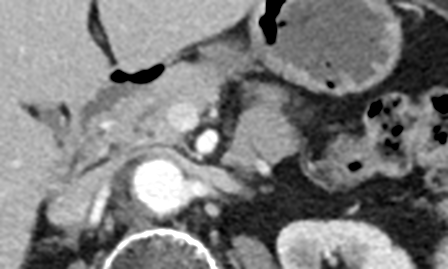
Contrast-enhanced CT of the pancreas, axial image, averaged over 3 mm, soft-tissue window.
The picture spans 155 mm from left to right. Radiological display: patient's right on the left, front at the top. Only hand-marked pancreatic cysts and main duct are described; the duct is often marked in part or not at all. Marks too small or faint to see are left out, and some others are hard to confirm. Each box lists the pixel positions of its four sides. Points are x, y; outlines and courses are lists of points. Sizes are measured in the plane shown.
On this image: This slice does not pass through a cyst. The main duct crosses this plane, about 3 mm wide. Main duct: (151, 109).
Impression: Main duct up to about 3 mm wide where seen.